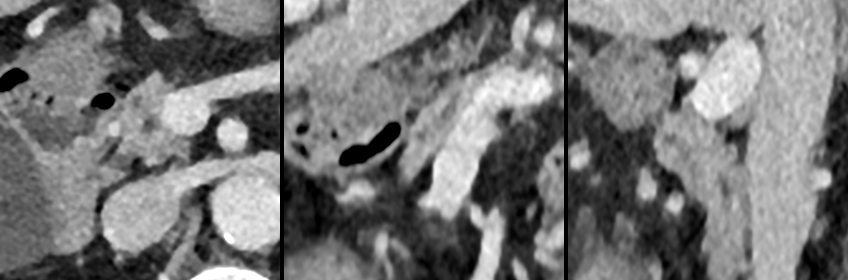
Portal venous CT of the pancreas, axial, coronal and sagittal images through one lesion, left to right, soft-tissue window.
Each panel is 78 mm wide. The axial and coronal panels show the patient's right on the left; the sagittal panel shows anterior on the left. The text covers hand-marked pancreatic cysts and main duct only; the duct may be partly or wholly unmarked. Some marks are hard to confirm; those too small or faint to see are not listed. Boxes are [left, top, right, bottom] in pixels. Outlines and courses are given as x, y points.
Pancreatic cyst, seen in three planes. Here it spans about 3 mm from side to side, 3 mm from front to back and 4 mm from top to bottom. The main duct can be seen on the axial, coronal and sagittal panels, about 3 mm wide. At its closest the lesion is about 4 mm from the main duct. Cyst on the axial panel: (137, 100). Position of the cyst on the coronal panel: (421, 136). Position of the cyst on the sagittal panel: (669, 139).